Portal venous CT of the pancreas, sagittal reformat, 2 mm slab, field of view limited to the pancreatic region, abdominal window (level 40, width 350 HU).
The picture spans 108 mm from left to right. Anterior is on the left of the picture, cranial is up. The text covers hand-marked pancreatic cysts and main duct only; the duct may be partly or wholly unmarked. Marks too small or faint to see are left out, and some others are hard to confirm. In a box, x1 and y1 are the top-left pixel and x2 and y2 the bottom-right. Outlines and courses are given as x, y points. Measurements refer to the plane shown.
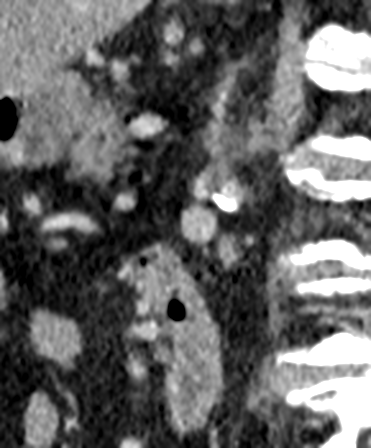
No pancreatic cyst is seen on this plane. The main duct crosses this plane, about 4 mm in diameter. Main duct at (99, 140).